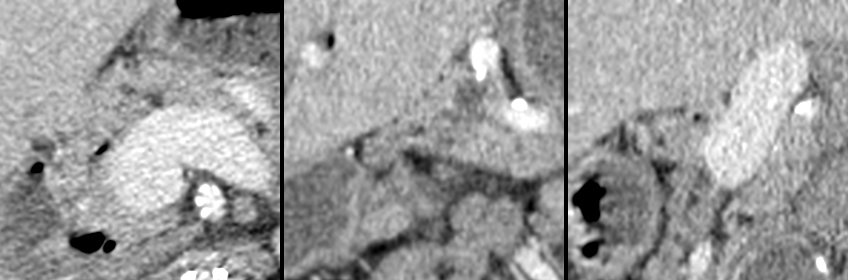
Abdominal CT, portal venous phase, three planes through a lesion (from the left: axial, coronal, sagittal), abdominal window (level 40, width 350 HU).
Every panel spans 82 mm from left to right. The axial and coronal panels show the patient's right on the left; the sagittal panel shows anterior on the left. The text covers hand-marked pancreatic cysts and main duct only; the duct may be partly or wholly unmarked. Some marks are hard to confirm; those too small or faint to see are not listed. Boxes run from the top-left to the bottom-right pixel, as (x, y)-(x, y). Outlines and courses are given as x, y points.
The three planes cross in a pancreatic cyst. On these planes it measures about 5 mm transverse, 4 mm anteroposterior and 5 mm craniocaudal. One further cyst is also in view. The main pancreatic duct is visible on the axial and coronal panels, about 3 mm wide. Cyst on the axial panel at (119, 83)-(135, 95). Cyst on the coronal panel: (408, 121)-(424, 136). Position of the cyst on the sagittal panel: (652, 130)-(664, 146).